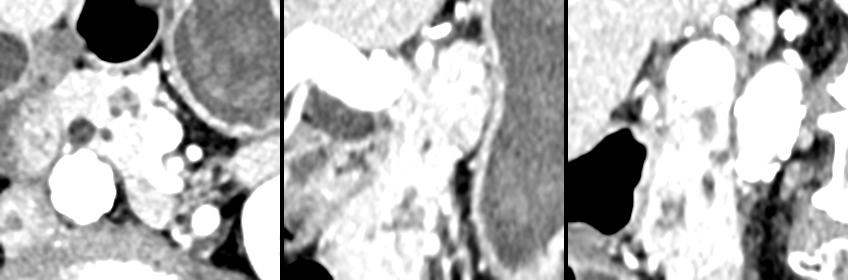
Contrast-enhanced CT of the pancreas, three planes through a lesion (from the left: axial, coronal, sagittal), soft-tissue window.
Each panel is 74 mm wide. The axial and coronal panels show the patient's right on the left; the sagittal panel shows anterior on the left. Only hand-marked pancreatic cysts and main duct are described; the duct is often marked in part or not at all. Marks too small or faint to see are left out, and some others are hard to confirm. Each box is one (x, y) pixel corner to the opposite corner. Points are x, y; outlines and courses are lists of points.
{"lesion": "The three planes cross in a pancreatic cystic lesion. Here it spans about 8 mm from side to side, 8 mm from front to back and 10 mm from top to bottom. It extends beyond these planes, to about 16 mm at its longest. One further cystic lesion is also in view.", "main duct": "The main pancreatic duct is visible on the coronal panel, about 3 mm in caliber.", "position": "Cyst on the axial panel: (108, 87) to (139, 117). Cyst on the coronal panel at (391, 195) to (422, 231). Cyst on the sagittal panel: (655, 198) to (684, 230).", "impression": "Pancreatic cystic lesion, up to 16 mm."}